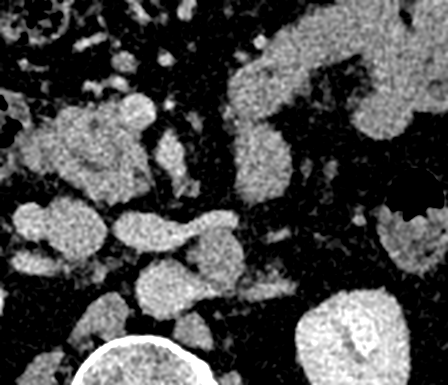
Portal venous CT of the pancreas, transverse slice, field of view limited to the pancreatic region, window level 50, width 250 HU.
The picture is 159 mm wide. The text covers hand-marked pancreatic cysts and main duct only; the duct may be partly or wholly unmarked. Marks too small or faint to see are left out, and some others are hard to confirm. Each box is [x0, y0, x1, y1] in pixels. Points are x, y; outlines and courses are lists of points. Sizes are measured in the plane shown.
FINDINGS: This slice shows a cyst in the pancreas, about 4 mm. Cyst: (93, 124).
Conclusion: Cyst in the pancreas.